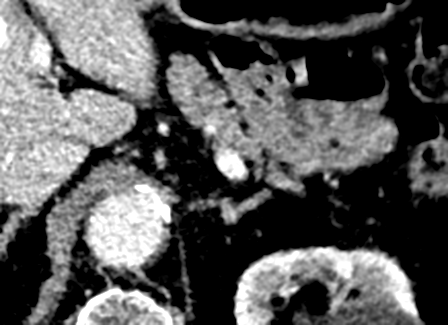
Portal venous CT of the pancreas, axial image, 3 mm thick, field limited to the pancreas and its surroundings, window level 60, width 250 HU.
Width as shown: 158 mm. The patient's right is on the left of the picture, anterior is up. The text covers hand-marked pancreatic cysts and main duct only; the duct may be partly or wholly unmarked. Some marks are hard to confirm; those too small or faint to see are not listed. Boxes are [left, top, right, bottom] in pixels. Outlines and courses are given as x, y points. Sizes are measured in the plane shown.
- Cysts: No pancreatic cyst is seen on this slice.
- Main duct: The main duct crosses this plane, about 3 mm in diameter.
- Position: Position of the main duct: (196, 91).
- Impression: Main pancreatic duct up to about 3 mm in this view.